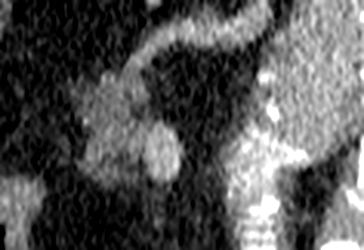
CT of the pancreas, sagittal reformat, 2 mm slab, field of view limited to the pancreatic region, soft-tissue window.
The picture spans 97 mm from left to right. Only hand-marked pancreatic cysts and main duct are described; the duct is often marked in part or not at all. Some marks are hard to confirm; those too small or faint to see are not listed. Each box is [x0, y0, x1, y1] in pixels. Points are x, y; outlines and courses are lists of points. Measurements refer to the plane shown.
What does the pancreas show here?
Pancreatic cystic lesion, about 13 x 7 mm in this plane. Its attenuation is about 20 HU. Cyst at [78, 87, 116, 126].